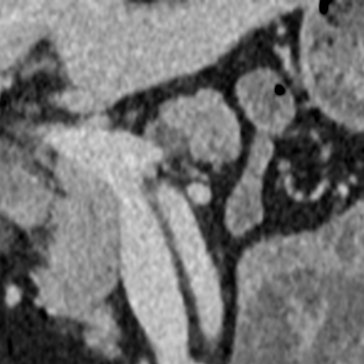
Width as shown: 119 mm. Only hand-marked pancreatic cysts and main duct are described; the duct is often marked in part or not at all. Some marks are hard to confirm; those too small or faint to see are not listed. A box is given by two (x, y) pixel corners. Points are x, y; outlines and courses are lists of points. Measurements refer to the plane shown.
Portal venous CT of the pancreas, coronal reconstruction, window level 40, width 350 HU.
A cystic lesion is seen in the pancreas; it measures about 16 x 8 mm here. It measures about 15 HU. The main pancreatic duct is cut across, about 3 mm wide. Outline of the cyst: (151, 120) (163, 121) (175, 129) (179, 136) (187, 136) (189, 148) (174, 155) (157, 145) (154, 140) (154, 129) (149, 123). Main duct: (214, 135).